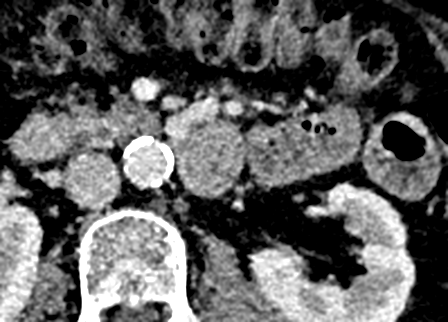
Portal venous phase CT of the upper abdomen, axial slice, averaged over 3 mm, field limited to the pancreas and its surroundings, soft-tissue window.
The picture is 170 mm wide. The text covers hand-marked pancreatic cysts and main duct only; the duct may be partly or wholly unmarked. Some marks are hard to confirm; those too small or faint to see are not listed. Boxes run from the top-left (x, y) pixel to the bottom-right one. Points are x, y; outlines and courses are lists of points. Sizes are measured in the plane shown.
This slice does not pass through a cyst. The main duct crosses this plane, about 5 mm in caliber. Main duct at (104, 132).